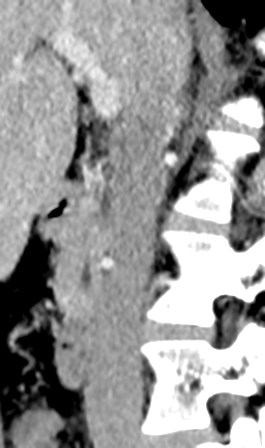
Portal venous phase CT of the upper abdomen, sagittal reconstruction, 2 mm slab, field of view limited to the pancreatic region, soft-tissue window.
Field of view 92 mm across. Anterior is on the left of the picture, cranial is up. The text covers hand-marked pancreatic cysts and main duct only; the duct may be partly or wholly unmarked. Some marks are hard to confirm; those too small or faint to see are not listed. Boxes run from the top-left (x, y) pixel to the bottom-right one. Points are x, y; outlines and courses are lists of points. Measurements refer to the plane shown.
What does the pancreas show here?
This plane does not pass through a cyst. The main pancreatic duct runs in this plane for about 9 mm, about 3 mm in caliber. Course of the main duct: 85,284 86,267.